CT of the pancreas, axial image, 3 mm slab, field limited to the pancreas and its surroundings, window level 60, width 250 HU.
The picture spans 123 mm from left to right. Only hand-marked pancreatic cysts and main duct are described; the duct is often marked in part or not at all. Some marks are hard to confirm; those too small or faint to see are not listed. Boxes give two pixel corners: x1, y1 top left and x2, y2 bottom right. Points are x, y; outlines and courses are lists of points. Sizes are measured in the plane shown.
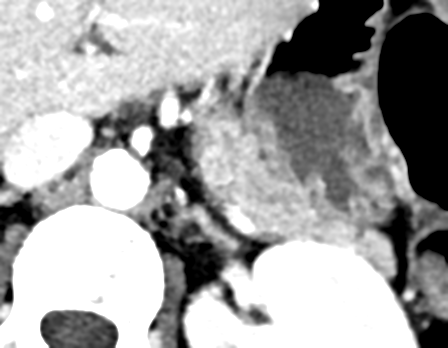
The main duct is cut in two separate segments on this slice, about 2 mm in caliber. Position of the first duct segment: (227, 136). Position of the second duct segment: (272, 199).